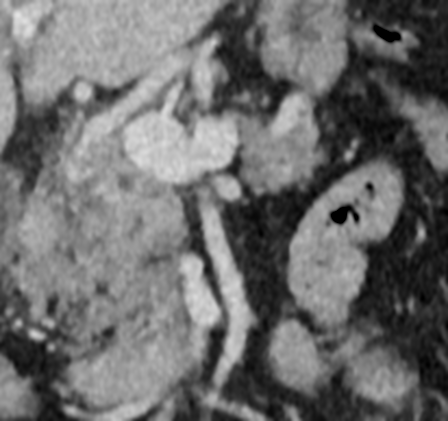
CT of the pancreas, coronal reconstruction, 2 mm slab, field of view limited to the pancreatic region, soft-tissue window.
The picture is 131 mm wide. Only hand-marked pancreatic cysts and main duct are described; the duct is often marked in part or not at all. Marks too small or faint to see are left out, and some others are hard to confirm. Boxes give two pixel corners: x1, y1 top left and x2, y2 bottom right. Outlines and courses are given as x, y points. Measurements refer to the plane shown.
- Cysts: There is a pancreatic cystic lesion, measuring about 5 mm on this plane.
- Main duct: The main pancreatic duct is cut across, about 3 mm in caliber.
- Position: Cyst: x1=118 y1=174 x2=132 y2=190. Main duct: (138, 222).
- Impression: Cystic lesion in the pancreas. Main duct up to about 3 mm wide where seen.